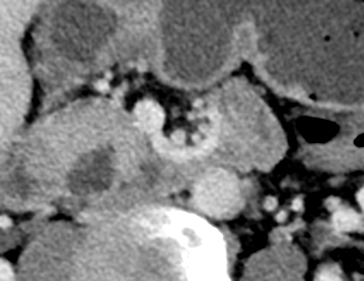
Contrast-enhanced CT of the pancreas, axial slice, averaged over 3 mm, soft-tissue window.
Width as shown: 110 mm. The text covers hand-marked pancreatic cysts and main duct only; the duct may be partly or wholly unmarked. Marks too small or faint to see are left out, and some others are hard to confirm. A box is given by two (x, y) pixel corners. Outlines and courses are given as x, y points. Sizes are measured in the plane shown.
FINDINGS: A cystic lesion is seen in the pancreas; it measures about 18 by 13 mm here. It measures about 20 HU, against about 85 HU in the tissue around it. Outline of the cyst: (107, 147) (112, 149) (111, 159) (114, 170) (109, 188) (85, 195) (72, 193) (65, 182) (68, 172) (82, 155) (93, 151) (100, 151).
Summary: Cystic lesion in the pancreas.